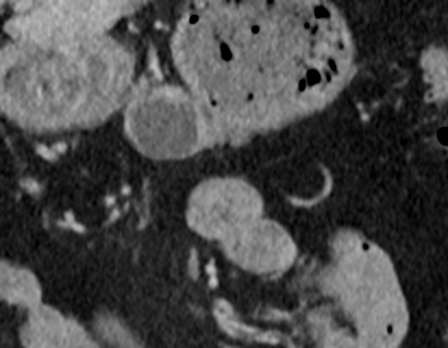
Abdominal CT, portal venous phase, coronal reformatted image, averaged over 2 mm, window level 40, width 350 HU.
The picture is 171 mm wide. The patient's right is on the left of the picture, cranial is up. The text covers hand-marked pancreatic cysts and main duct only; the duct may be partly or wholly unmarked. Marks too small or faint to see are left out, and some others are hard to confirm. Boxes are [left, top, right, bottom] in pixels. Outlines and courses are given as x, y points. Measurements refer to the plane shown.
A cyst is seen in the pancreas; it measures about 29 x 24 mm here. Its attenuation is about 5 HU. Cyst at [129, 95, 197, 159].